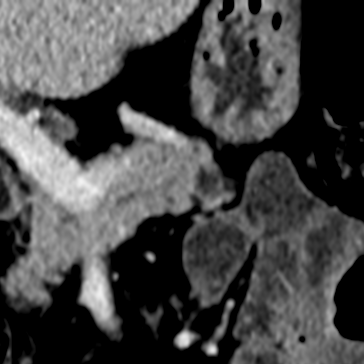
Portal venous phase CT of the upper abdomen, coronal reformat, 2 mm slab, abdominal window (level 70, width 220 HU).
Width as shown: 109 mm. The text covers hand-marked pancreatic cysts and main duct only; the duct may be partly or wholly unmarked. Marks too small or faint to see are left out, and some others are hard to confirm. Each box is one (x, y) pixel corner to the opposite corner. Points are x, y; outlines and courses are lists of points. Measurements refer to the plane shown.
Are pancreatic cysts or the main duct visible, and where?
This plane shows a cyst in the pancreas, about 8 mm. It measures about 0 HU. The main pancreatic duct meets this plane in two places, about 3 mm wide. The edge of the cyst runs through 201,168 210,173 219,174 221,178 209,193 202,193 196,188 196,174. Position of the first duct segment: (66, 217). Position of the second duct segment: (130, 196).